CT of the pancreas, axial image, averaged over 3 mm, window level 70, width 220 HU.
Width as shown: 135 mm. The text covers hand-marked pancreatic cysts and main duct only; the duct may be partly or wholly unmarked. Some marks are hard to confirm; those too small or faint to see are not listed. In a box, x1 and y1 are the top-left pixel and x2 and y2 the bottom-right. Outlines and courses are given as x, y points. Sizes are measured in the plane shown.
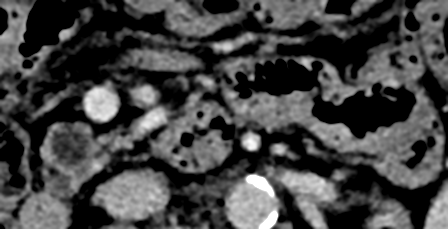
FINDINGS: This slice shows a cystic lesion in the pancreas, about 1.2 x 1.1 cm. Its attenuation is about 10 HU. Position of the cyst: x1=51 y1=128 x2=88 y2=165.
Summary: Cystic lesion in the pancreas.